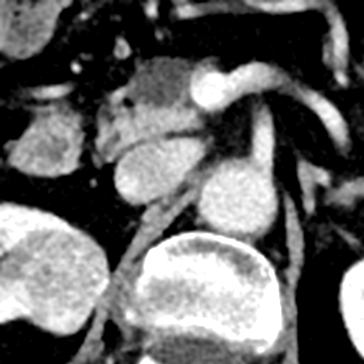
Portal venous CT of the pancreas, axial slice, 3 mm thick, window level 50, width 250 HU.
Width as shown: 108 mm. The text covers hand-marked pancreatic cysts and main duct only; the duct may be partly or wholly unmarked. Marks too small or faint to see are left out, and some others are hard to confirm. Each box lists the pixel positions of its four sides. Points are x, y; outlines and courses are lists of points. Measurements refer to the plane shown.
FINDINGS: There is a pancreatic cyst, measuring about 20 x 15 mm on this slice. Its attenuation is about 10 HU. Cyst at left=131, top=56, right=189, bottom=106.
Summary: Pancreatic cyst, up to 20 mm.